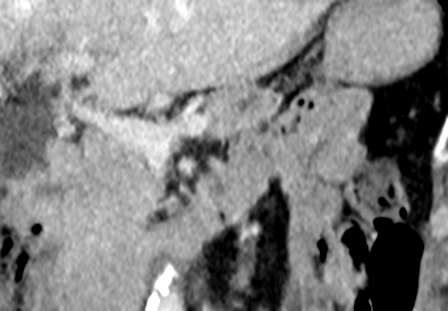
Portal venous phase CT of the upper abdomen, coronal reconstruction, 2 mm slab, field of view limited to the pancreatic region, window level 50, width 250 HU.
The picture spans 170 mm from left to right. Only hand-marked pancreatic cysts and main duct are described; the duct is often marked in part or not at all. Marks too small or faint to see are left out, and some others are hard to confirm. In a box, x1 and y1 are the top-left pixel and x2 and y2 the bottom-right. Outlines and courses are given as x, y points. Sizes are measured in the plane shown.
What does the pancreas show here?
The main duct is cut in two separate segments on this plane, about 4 mm wide. First duct segment at (41, 189). Position of the second duct segment: (243, 105).